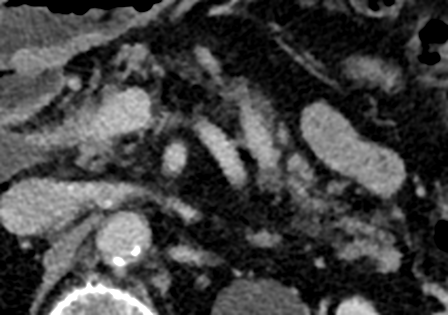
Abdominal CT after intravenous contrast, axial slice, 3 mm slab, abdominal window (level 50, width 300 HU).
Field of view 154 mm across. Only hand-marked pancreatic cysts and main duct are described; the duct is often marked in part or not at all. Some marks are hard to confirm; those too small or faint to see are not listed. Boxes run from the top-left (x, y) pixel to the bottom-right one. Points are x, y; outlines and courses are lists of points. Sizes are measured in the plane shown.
FINDINGS: There is a pancreatic cyst, measuring about 7 by 6 mm on this slice. Cyst at (257, 161) to (273, 179).
IMPRESSION: Pancreatic cyst.